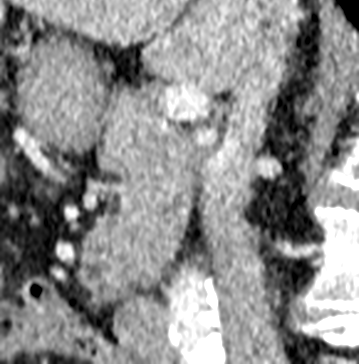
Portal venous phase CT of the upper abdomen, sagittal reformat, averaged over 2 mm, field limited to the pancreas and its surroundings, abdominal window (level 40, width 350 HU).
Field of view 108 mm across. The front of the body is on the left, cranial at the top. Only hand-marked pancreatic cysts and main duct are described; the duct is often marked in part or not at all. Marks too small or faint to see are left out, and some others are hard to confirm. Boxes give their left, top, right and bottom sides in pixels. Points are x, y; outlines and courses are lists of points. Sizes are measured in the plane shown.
Findings: A single pancreatic lesion appears as two separate cystic areas that join on other planes. They are listed from left to right, the upper first where one lies above another. The first measures about 6 x 3 mm. The second measures about 4 mm. The main pancreatic duct is cut across, about 4 mm in diameter. Position of the first part: left=86, top=264, right=105, bottom=274. Second part at (96, 306). Position of the main duct: (166, 209).
IMPRESSION: Cyst in the pancreas. Main duct up to about 4 mm wide where seen.